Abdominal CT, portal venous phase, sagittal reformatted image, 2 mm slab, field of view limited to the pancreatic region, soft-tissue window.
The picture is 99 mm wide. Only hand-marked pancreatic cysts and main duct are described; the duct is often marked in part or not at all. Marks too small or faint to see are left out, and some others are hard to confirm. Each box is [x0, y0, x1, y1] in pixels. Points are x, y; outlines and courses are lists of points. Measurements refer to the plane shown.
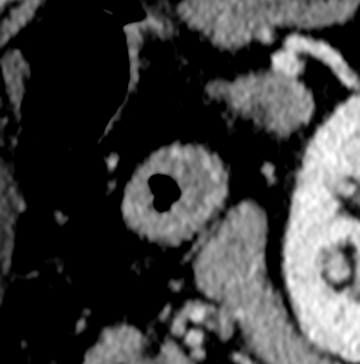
On this image: There is a pancreatic cyst, measuring about 6 by 4 mm on this plane. Position of the cyst: [251, 102, 267, 121].
IMPRESSION: Cyst in the pancreas.